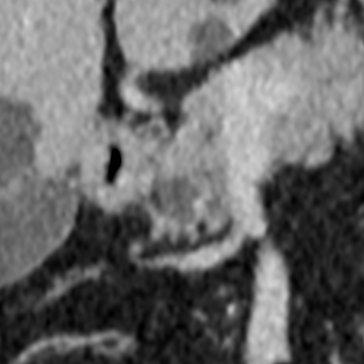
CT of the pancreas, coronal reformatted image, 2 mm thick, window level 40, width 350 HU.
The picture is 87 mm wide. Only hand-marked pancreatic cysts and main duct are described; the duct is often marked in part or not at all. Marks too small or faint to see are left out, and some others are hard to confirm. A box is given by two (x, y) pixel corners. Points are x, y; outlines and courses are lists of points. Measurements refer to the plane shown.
Findings: There is a pancreatic cyst, measuring about 13 by 9 mm on this plane. Its attenuation is about 5 HU. It lies about 9 mm from the main duct. The main pancreatic duct meets this plane in two places, about 3 mm in diameter. The edge of the cyst runs through (171, 176) (186, 176) (197, 193) (193, 202) (192, 215) (182, 223) (173, 216) (170, 208) (160, 200) (152, 189) (154, 180). First duct segment at (208, 136). Position of the second duct segment: (327, 80).
Impression: Cyst in the pancreas. Main pancreatic duct up to about 3 mm in this view.